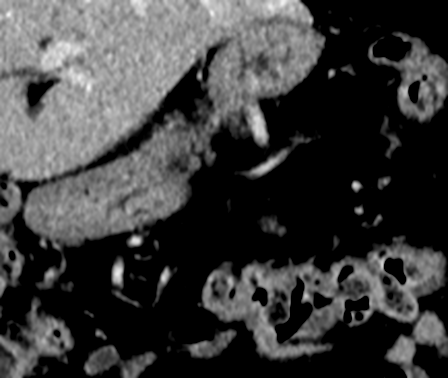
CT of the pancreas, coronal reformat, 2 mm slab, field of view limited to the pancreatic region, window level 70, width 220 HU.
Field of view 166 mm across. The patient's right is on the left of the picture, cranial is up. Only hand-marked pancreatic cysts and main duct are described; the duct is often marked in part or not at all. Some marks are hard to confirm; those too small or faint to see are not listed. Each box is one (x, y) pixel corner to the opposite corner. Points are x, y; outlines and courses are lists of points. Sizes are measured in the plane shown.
FINDINGS: This plane shows a cystic lesion in the pancreas, about 8 by 6 mm. Its attenuation is about 0 HU. Position of the cyst: (232, 121) to (248, 140).
Impression: Cystic lesion in the pancreas.